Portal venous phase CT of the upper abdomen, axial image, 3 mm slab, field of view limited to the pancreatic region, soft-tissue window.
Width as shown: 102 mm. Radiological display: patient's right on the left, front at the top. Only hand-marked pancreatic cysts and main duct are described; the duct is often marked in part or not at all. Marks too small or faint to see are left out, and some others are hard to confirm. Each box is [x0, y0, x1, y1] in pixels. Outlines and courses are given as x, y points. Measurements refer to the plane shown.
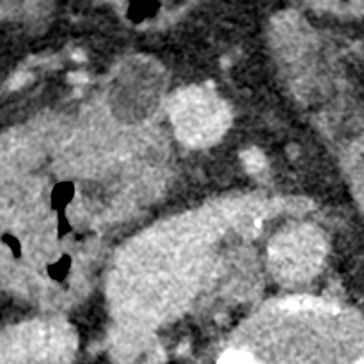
- Cysts: This slice shows three cystic areas. They are listed from left to right on the picture. The first measures about 1.3 x 1.0 cm. The second is about 1.9 x 1.5 cm. The third measures about 6 by 4 mm. The first and third are parts of one lesion that join on other planes.
- Measurements: The attenuation of the second is about 0 HU.
- Position: The edge of the first area runs through 113,171 120,172 122,178 117,185 118,192 109,204 105,207 98,207 88,203 80,190 83,180 93,175 105,176. The edge of the second area runs through 129,59 149,62 165,75 155,111 144,120 134,124 118,121 112,115 107,103 110,83. Position of the third area: [142, 148, 162, 164].
- Impression: Two pancreatic cysts in this view.